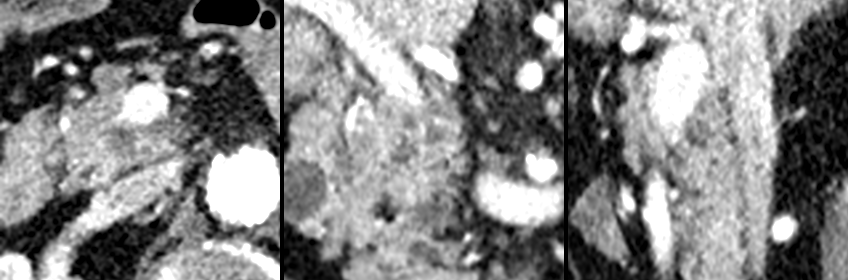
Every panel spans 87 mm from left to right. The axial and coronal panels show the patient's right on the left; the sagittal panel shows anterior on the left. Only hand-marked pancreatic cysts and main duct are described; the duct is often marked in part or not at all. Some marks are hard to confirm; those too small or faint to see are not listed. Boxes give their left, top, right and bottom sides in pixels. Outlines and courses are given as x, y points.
Contrast-enhanced CT of the pancreas, axial, coronal and sagittal images through one lesion, left to right, window level 40, width 350 HU.
On this image: Pancreatic cystic lesion, seen in three planes. On these planes it measures about 8 mm transverse, 9 mm anteroposterior and 8 mm craniocaudal. Two further cystic lesions are also in view. The edge of the cyst on the axial panel runs through (114, 128) (123, 128) (130, 132) (132, 136) (130, 153) (120, 154) (108, 147) (108, 132). Outline of the cyst on the coronal panel: (404, 141) (412, 146) (415, 152) (409, 158) (407, 164) (396, 163) (391, 158) (391, 152). Outline of the cyst on the sagittal panel: (700, 124) (702, 128) (713, 133) (706, 148) (703, 150) (690, 144) (686, 137) (687, 125) (690, 125) (697, 130) (700, 127).
IMPRESSION: Pancreatic cystic lesion, up to 9 mm.